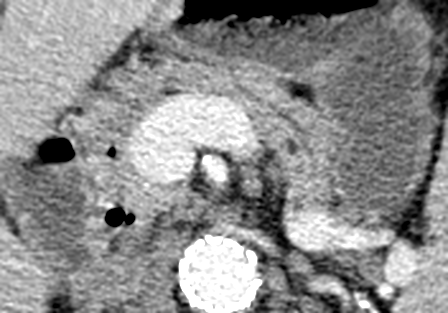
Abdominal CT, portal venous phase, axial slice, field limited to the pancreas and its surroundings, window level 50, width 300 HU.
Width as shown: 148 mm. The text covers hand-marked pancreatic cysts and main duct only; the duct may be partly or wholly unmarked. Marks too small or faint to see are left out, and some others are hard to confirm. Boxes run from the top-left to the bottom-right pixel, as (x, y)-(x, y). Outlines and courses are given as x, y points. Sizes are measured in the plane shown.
Pancreatic cystic lesion, about 6 by 4 mm in this plane. The main pancreatic duct meets this plane in two places, about 3 mm wide. Position of the cyst: (286, 138)-(297, 153). Course of the first duct segment: (238, 87) (260, 101). The second duct segment runs through (270, 105) (292, 122) (309, 151).